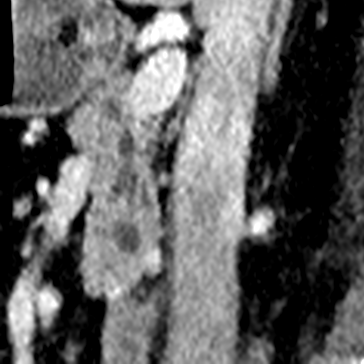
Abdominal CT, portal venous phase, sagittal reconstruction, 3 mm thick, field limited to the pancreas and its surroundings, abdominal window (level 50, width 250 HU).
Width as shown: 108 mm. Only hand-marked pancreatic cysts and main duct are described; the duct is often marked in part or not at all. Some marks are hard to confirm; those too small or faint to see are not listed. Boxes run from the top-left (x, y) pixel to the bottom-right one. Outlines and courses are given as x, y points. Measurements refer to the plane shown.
There are two pancreatic cystic lesions in view. They are listed from left to right, the upper first where one lies above another. The first is about 9 x 6 mm. The second measures about 10 x 7 mm. The first lies about 3 mm from the main duct. The attenuation of the second is about 5 HU; the surrounding tissue measures about 75 HU. The main pancreatic duct meets this plane in two places, about 5 mm wide. First cyst: (110, 174) to (138, 192). Position of the second cyst: (112, 224) to (140, 253). First duct segment at (108, 105). Second duct segment at (127, 145).